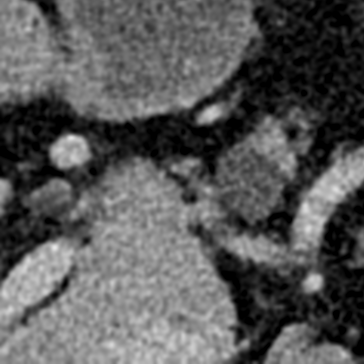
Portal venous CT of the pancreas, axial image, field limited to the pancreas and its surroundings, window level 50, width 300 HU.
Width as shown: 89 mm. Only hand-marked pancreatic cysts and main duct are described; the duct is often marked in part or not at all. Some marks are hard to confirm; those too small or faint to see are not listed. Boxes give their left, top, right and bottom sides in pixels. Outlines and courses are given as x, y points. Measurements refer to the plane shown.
- Cysts: Pancreatic cyst, about 19 by 16 mm in this plane.
- Measurements: It measures about 5 HU.
- Position: Position of the cyst: left=215, top=147, right=282, bottom=222.
- Impression: Pancreatic cyst.